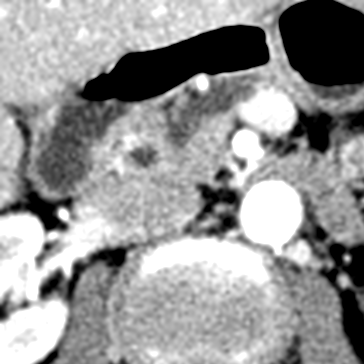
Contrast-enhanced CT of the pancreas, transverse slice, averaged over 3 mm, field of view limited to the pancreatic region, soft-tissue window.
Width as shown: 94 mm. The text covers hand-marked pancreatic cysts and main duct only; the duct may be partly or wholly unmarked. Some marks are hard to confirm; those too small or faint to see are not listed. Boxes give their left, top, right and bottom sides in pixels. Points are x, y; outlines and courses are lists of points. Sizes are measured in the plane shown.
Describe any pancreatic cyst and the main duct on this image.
A cyst is seen in the pancreas; it measures about 22 x 8 mm here. It measures about 20 HU, against about 90 HU in the tissue around it. Outline of the cyst: (220, 84) (227, 85) (236, 92) (236, 99) (231, 106) (225, 112) (201, 118) (192, 127) (182, 144) (172, 143) (168, 139) (168, 127) (171, 122) (177, 119) (178, 109) (195, 94).